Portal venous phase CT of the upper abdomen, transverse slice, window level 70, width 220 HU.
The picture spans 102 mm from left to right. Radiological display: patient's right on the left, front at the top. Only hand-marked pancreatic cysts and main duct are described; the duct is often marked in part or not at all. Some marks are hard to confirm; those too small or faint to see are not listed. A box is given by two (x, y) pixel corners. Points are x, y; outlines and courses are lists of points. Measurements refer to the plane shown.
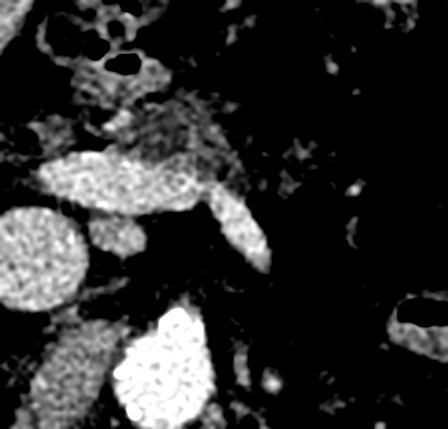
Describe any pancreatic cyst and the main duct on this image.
This slice shows a cyst in the pancreas, about 14 x 13 mm. It measures about 5 HU, against about 45 HU in the tissue around it. Cyst: (130, 109)-(188, 163).